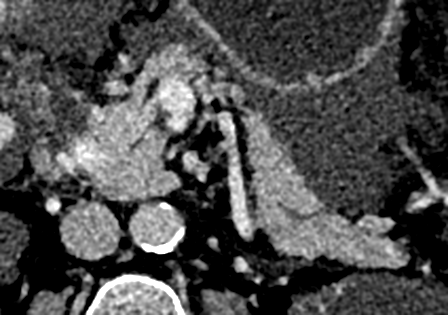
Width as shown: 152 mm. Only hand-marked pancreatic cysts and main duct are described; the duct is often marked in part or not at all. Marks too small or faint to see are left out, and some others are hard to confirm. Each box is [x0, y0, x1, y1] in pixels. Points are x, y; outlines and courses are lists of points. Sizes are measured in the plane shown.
Portal venous CT of the pancreas, axial image, field of view limited to the pancreatic region, abdominal window (level 70, width 220 HU).
{"cysts": "This slice does not pass through a cyst.", "main duct": "The main duct is cut in two separate segments on this slice, about 4 mm in caliber.", "position": "Position of the first duct segment: (150, 89). Position of the second duct segment: (290, 213).", "impression": "Main duct up to about 4 mm wide where seen."}